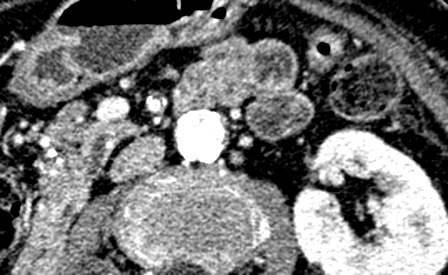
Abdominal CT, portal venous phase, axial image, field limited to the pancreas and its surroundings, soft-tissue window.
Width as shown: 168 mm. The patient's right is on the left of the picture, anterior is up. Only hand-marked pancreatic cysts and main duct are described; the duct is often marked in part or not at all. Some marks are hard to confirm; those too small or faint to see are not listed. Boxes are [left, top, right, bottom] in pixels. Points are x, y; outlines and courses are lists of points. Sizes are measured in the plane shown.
{"cysts": "Pancreatic cystic lesion, about 15 by 5 mm in this plane.", "main duct": "The main pancreatic duct is cut across, about 4 mm in diameter.", "position": "Outline of the cyst: 101,136 104,138 104,150 99,160 99,167 94,173 90,173 89,167 94,151 93,144. Position of the main duct: (67, 211).", "impression": "Cystic lesion in the pancreas. Main duct up to about 4 mm wide where seen."}